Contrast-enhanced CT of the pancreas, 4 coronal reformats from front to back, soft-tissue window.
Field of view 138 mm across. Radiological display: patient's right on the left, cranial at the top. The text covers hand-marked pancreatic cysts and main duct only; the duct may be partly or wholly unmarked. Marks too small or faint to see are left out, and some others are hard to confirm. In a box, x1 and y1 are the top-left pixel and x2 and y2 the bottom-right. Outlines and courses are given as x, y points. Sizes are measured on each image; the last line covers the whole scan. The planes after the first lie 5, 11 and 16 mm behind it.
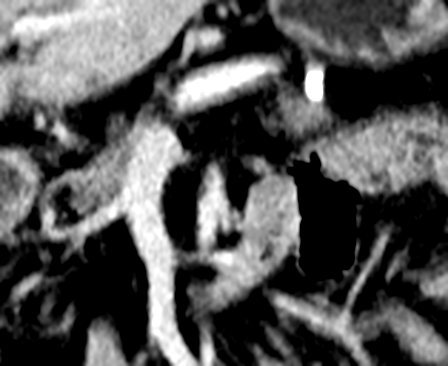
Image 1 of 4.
This plane does not pass through a cyst. The main pancreatic duct is cut across, about 2 mm in caliber. Main duct at (122, 161).
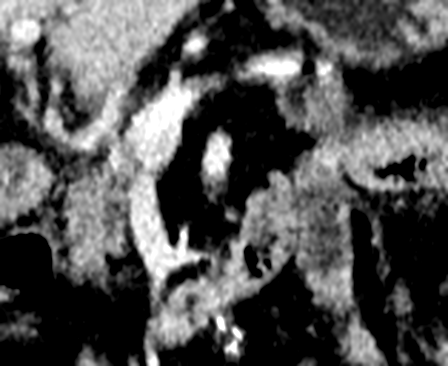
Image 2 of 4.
The main duct crosses this plane, about 3 mm in caliber. Position of the main duct: (112, 183).
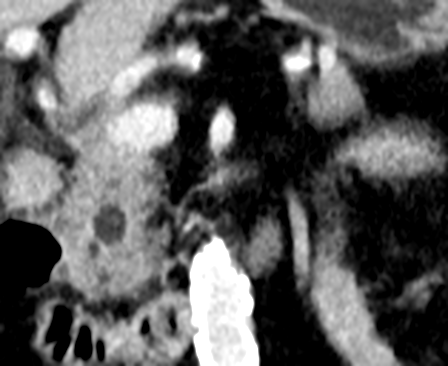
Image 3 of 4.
There is a pancreatic cystic lesion, measuring about 17 by 10 mm on this plane. It measures about 5 HU, against about 95 HU in the tissue around it. The main pancreatic duct is cut across, about 3 mm in diameter. Position of the cyst: x1=90 y1=204 x2=124 y2=254. Main duct at (109, 187).
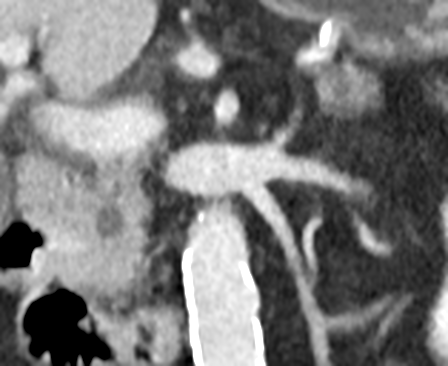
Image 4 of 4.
There is a pancreatic cystic lesion, measuring about 10 x 9 mm on this plane. The main duct crosses this plane, about 3 mm in diameter. Cyst: x1=96 y1=206 x2=123 y2=236. Main duct at (117, 188).
Summary: One cystic lesion in the pancreas, 18 mm.